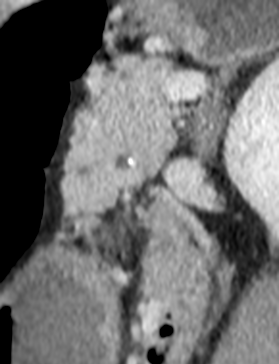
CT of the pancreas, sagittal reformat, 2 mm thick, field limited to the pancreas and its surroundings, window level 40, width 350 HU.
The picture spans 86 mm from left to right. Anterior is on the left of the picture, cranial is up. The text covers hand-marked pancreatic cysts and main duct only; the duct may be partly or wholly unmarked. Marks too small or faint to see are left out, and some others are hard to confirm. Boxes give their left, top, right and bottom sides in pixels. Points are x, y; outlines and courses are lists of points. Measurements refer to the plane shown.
This plane shows a cyst in the pancreas, about 7 x 4 mm. The main pancreatic duct is cut across, about 2 mm in diameter. Cyst: left=115, top=151, right=129, bottom=171. Position of the main duct: (83, 170).